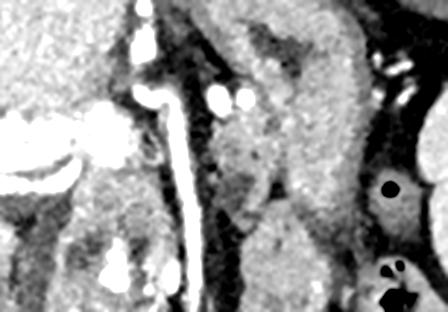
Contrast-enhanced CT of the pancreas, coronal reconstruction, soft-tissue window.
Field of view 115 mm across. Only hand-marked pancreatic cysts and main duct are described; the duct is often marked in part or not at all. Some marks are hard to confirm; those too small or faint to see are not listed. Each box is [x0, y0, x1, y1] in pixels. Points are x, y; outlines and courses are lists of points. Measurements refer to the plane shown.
This plane shows a cystic lesion in the pancreas, about 11 by 8 mm. Its attenuation is about 15 HU. It lies about 4 mm from the main duct. The main duct crosses this plane, about 2 mm in caliber. Position of the cyst: [217, 172, 254, 210]. Main duct at (255, 155).